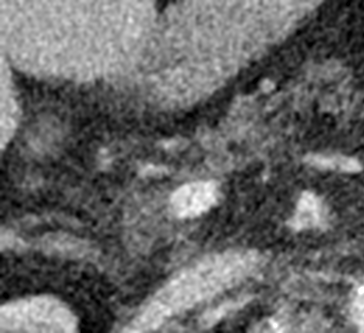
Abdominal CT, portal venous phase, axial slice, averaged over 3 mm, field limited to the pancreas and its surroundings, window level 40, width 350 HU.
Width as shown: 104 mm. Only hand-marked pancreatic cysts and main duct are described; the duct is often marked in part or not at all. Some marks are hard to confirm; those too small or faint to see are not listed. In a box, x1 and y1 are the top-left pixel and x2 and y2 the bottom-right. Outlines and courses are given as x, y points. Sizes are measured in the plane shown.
This slice shows a cyst in the pancreas, about 1.3 x 1.1 cm. Cyst at x1=123 y1=203 x2=168 y2=242.